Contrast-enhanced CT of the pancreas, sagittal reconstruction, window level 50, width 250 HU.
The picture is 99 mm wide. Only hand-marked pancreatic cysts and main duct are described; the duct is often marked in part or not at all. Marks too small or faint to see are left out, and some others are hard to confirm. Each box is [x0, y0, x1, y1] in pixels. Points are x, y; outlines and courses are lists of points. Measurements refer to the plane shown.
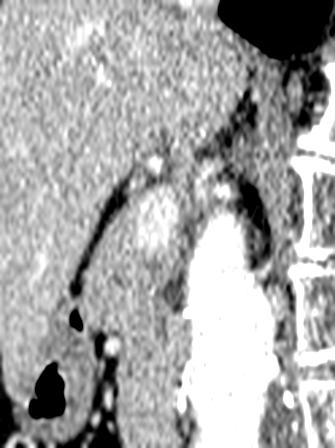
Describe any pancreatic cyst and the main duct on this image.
Pancreatic cyst, about 12 by 9 mm in this plane. Its attenuation is about 15 HU. It lies about 10 mm from the main duct. The main pancreatic duct is cut across, about 2 mm wide. Outline of the cyst: 178,274 180,274 182,279 184,296 181,308 174,312 164,298 155,292 160,290 168,280. Main duct: (119, 282).